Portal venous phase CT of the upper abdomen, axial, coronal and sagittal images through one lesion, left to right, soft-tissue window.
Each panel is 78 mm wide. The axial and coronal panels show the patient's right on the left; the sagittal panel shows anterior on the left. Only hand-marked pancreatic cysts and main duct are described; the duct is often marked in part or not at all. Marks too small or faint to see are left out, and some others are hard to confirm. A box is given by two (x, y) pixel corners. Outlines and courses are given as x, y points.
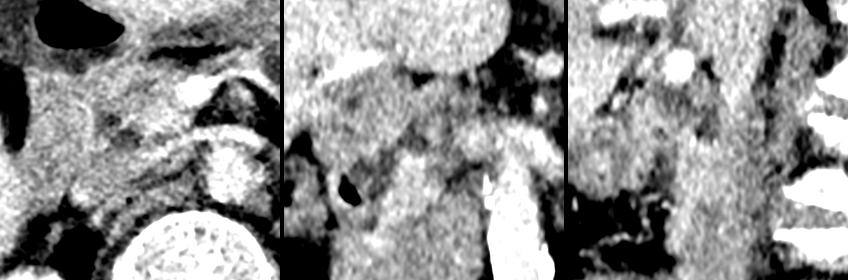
- Lesion: All three panels show a cystic lesion in the pancreas. Here it spans about 8 mm from side to side, 7 mm from front to back and 6 mm from top to bottom. The panels also cut two other cystic lesions.
- Main duct: The main pancreatic duct is visible on the axial panel, about 2 mm in caliber. The lesion lies about 10 mm from the main pancreatic duct.
- Position: Position of the cyst on the axial panel: (112, 127)-(140, 150). Cyst on the coronal panel at (399, 133)-(428, 152). Position of the cyst on the sagittal panel: (693, 121)-(717, 139).
- Impression: 8 mm cystic lesion in the pancreas.